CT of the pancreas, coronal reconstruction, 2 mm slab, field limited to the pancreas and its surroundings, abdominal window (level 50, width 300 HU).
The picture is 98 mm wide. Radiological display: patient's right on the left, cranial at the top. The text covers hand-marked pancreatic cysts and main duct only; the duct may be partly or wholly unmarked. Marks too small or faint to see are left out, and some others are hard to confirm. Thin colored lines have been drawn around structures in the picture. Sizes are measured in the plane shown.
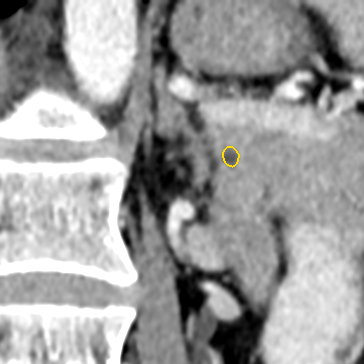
The yellow outline marks a pancreatic cyst. This plane shows a cyst in the pancreas, about 5 mm.